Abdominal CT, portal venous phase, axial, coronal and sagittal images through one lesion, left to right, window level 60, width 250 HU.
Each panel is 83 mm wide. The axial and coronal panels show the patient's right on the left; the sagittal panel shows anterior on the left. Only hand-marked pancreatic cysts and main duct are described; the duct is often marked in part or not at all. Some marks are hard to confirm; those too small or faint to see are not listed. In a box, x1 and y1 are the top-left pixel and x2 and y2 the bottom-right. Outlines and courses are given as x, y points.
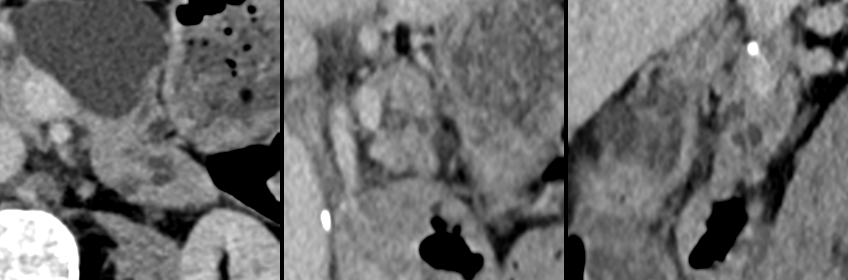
The three planes cross in a pancreatic cyst. Here it spans about 7 mm from side to side, 7 mm from front to back and 5 mm from top to bottom. The panels also cut four other cysts. The main duct can be seen on the axial, coronal and sagittal panels, about 4 mm in caliber. The lesion lies about 3 mm from the main pancreatic duct. Cyst on the axial panel: x1=149 y1=121 x2=170 y2=141. Cyst on the coronal panel at x1=433 y1=133 x2=456 y2=150. Cyst on the sagittal panel: x1=697 y1=131 x2=718 y2=148.